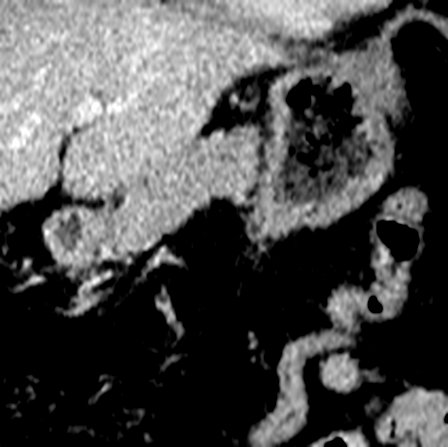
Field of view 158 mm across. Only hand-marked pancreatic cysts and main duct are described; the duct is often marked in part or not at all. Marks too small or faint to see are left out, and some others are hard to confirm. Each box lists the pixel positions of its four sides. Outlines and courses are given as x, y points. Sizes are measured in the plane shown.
CT of the pancreas, coronal reformatted image, 2 mm thick, abdominal window (level 60, width 250 HU).
No pancreatic cyst is seen on this plane. The main pancreatic duct is cut across, about 3 mm in caliber. Main duct: (223, 158).